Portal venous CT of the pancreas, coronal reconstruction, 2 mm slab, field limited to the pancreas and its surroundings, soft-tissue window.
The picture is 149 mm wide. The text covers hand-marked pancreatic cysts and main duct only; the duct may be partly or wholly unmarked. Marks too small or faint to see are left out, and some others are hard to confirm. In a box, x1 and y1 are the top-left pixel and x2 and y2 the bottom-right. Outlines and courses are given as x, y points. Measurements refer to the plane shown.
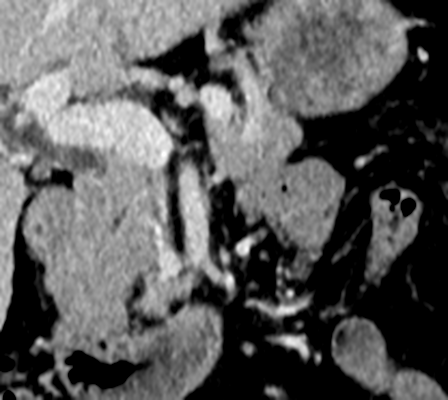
Findings: The main duct crosses this plane, about 4 mm in caliber. Main duct: (120, 216).
Impression: Main duct up to about 4 mm wide where seen.